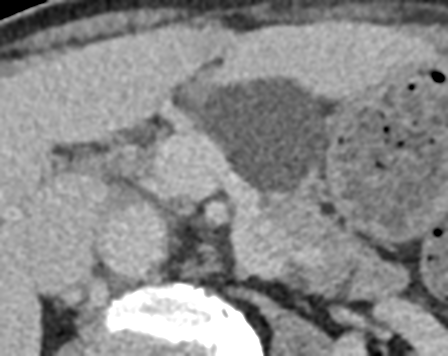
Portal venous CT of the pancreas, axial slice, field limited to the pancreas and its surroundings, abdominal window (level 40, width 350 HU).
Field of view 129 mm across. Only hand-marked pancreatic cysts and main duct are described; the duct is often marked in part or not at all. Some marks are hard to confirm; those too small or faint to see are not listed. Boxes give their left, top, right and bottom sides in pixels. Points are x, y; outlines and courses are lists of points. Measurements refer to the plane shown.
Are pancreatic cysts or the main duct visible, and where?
Three cystic areas are seen in the pancreas on this slice. They are listed from left to right on the picture. The first is about 7 x 5 mm. The second measures about 37 x 31 mm. The third is about 9 by 7 mm. The first and second belong to a single lesion that the plane cuts more than once. The attenuation of the second is about 10 HU; the surrounding tissue measures about 85 HU. The third measures about 25 HU. The third lies about 12 mm from the main duct. The main duct crosses this plane, about 3 mm in caliber. Position of the first area: left=130, top=128, right=154, bottom=145. Second area at left=203, top=76, right=320, bottom=190. Third area: left=282, top=262, right=308, bottom=289. Position of the main duct: (354, 269).